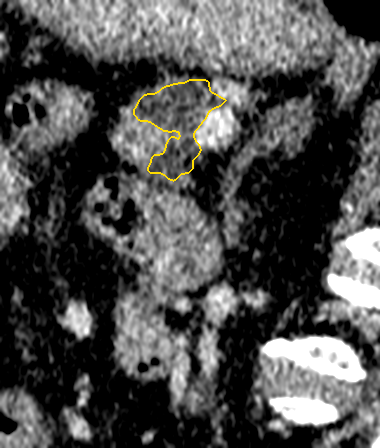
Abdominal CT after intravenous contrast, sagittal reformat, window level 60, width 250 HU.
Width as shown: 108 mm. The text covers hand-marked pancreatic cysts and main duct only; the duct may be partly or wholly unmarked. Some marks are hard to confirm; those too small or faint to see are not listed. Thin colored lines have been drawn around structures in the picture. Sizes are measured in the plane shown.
On this image: The structure outlined in yellow is a cystic lesion of the pancreas. Pancreatic cystic lesion, about 3.0 x 1.9 cm in this plane. Its attenuation is about 20 HU.
IMPRESSION: Pancreatic cystic lesion.